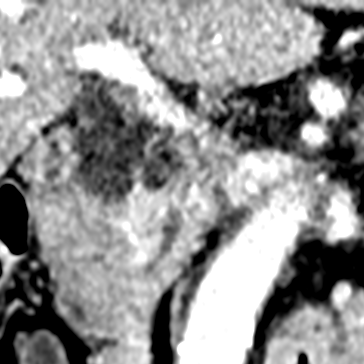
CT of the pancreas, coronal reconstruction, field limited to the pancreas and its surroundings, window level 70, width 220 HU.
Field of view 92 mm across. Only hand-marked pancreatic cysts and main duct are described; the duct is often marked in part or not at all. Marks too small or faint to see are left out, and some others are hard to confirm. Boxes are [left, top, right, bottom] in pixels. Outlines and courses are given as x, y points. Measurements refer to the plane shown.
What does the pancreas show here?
There is a pancreatic cystic lesion, measuring about 11 by 9 mm on this plane. It measures about 25 HU. Cyst at [145, 146, 182, 185].